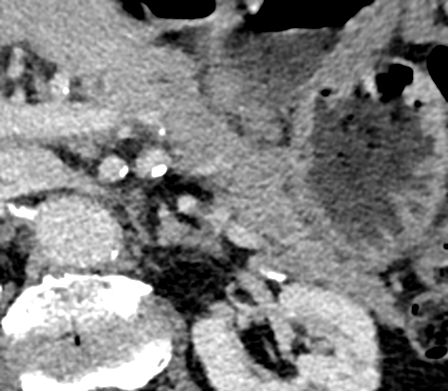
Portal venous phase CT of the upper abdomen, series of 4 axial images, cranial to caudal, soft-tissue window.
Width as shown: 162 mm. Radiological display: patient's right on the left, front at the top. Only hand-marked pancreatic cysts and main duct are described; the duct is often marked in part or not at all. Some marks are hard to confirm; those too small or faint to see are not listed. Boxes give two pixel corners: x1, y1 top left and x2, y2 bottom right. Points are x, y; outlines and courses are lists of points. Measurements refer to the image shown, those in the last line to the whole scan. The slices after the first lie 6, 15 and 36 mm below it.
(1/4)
No pancreatic cyst is seen on this slice. The main duct crosses this plane, about 2 mm in caliber. Main duct at (160, 78).
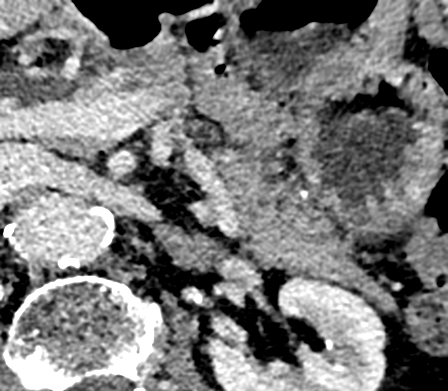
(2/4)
No pancreatic cyst is seen on this slice. The main pancreatic duct is cut across, about 3 mm in caliber. Position of the main duct: (131, 86).
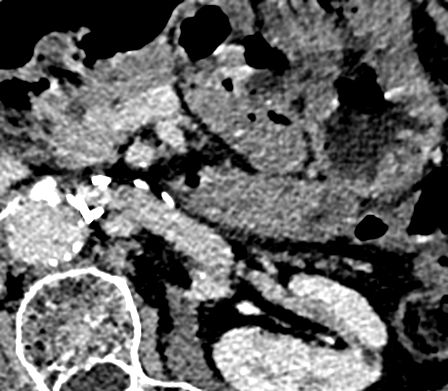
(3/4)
Pancreatic cystic lesion, about 4 mm in this plane. The main pancreatic duct is cut across, about 2 mm wide. Cyst at (112, 77). Main duct at (116, 101).
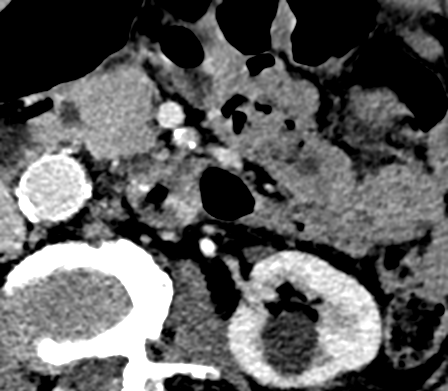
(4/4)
Pancreatic cystic lesion, about 10 by 7 mm in this plane. Cyst: x1=60 y1=101 x2=79 y2=125.
Conclusion: Two cystic lesions of the pancreas, the largest 13 mm. Main pancreatic duct up to about 4 mm.